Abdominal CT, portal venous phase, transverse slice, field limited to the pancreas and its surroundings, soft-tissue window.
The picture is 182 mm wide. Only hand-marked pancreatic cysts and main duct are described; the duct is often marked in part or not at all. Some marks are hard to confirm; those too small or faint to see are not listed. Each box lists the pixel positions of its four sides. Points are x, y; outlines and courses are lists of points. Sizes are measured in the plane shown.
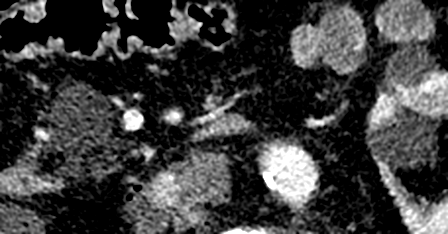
- Cysts: A cyst is seen in the pancreas; it measures about 2.8 x 2.6 cm here.
- Measurements: Its attenuation is about 0 HU.
- Position: Cyst at left=50, top=84, right=113, bottom=151.
- Impression: Cyst in the pancreas.